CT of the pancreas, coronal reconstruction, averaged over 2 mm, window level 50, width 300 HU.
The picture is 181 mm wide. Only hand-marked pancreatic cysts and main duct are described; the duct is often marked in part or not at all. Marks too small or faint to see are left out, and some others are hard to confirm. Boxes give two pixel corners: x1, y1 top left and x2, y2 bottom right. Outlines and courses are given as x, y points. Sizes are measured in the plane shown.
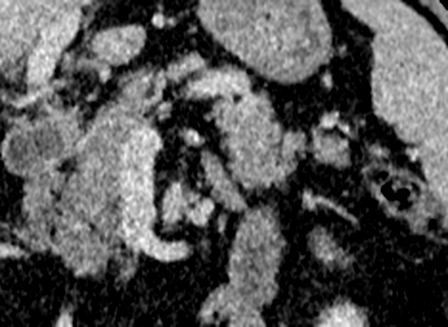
Pancreatic cyst, about 7 by 6 mm in this plane. Cyst: x1=104 y1=200 x2=119 y2=215.